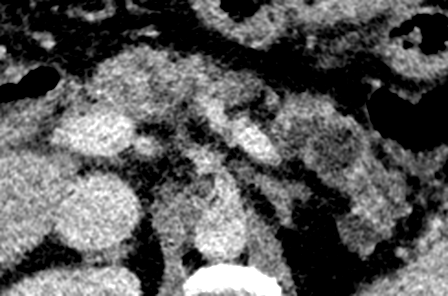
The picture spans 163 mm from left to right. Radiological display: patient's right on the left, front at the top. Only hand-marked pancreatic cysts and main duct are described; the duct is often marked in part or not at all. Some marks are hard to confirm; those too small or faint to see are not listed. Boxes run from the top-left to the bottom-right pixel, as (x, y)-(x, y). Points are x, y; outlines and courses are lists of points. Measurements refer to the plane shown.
Portal venous CT of the pancreas, axial image, averaged over 3 mm, field of view limited to the pancreatic region, soft-tissue window.
- Cysts: There are three pancreatic cystic lesions in view. They are listed from left to right on the picture. The first measures about 6 x 4 mm. The second measures about 28 by 19 mm. The third is about 1.5 x 1.1 cm.
- Measurements: The third measures about 5 HU.
- Position: Position of the first cyst: (138, 60)-(152, 71). The edge of the second cyst runs through (313, 118) (318, 119) (324, 125) (336, 124) (346, 126) (353, 129) (359, 136) (360, 149) (354, 163) (338, 176) (334, 176) (330, 172) (324, 173) (320, 171) (311, 148) (315, 140) (313, 136) (307, 140) (305, 148) (298, 151) (292, 151) (290, 149) (287, 133) (292, 125) (292, 121) (308, 121). The edge of the third cyst runs through (354, 215) (361, 220) (368, 221) (371, 226) (379, 233) (380, 235) (378, 239) (364, 246) (351, 245) (344, 235) (344, 229) (341, 224) (343, 220).
- Impression: Three cystic lesions of the pancreas on this image.